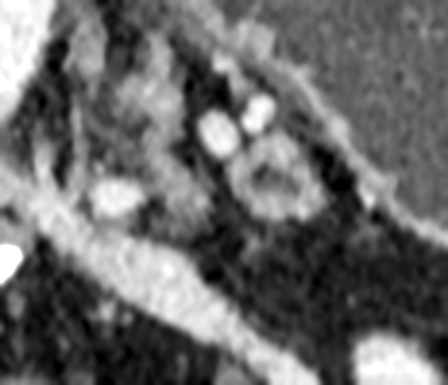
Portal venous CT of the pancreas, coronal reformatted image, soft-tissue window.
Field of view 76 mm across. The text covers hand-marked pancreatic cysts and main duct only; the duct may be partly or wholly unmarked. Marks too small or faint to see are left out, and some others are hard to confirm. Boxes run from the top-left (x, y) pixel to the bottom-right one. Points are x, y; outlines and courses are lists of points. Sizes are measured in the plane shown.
On this image: The main pancreatic duct is cut across, about 5 mm wide. Main duct: (264, 176).
Summary: Main duct up to about 5 mm wide where seen.